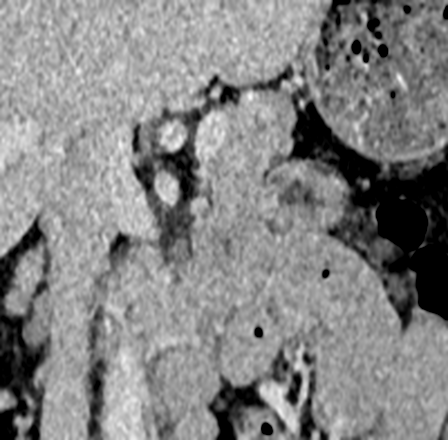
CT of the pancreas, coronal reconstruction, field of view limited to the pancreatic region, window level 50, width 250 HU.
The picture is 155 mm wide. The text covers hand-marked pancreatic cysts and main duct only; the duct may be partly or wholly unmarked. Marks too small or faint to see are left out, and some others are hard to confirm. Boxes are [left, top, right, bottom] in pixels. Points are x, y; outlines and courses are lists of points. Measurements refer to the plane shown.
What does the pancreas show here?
This plane does not pass through a cyst. The main duct crosses this plane, about 2 mm wide. Main duct at (260, 127).